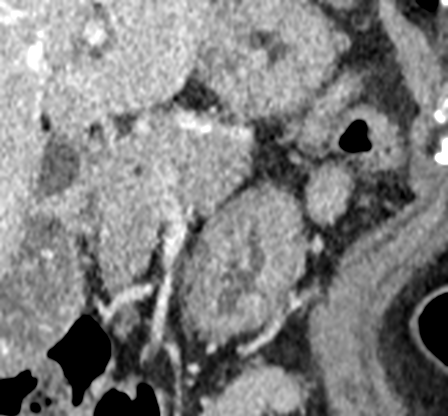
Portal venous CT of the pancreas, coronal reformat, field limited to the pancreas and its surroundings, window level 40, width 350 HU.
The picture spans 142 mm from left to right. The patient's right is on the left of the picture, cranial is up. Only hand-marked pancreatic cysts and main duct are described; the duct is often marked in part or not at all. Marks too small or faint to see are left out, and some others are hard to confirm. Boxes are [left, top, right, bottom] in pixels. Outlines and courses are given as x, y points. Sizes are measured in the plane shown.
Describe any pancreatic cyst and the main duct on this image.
No pancreatic cyst is seen on this plane. The main duct is cut in two separate segments on this plane, about 3 mm wide. Position of the first duct segment: (138, 170). Position of the second duct segment: (223, 163).